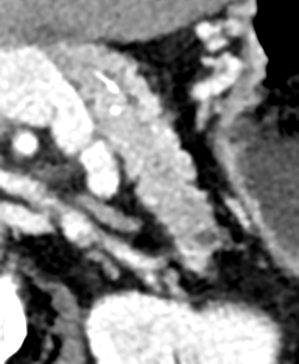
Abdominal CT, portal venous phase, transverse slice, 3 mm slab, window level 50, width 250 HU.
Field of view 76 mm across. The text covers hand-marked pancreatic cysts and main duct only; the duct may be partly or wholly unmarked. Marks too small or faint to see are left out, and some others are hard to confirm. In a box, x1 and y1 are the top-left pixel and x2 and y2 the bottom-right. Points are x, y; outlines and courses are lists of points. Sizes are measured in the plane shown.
- Cysts: A cyst is seen in the pancreas; it measures about 6 x 4 mm here.
- Main duct: The main pancreatic duct meets this plane in two places, about 3 mm in diameter.
- Position: Position of the cyst: x1=195 y1=231 x2=216 y2=245. First duct segment at (110, 75). Second duct segment at (131, 100).
- Impression: Pancreatic cyst. Main pancreatic duct up to about 3 mm in this view.